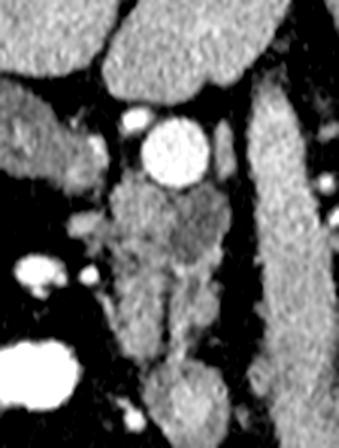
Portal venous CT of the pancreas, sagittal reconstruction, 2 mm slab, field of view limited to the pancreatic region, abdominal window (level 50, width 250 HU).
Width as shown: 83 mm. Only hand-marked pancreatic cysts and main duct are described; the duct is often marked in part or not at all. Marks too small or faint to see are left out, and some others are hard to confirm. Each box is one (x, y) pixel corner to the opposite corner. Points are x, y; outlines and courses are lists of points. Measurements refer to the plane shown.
This plane shows a cystic lesion in the pancreas, about 1.9 x 1.1 cm. It measures about 20 HU. Cyst: (162, 191) to (219, 265).